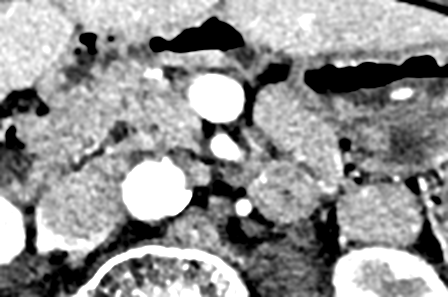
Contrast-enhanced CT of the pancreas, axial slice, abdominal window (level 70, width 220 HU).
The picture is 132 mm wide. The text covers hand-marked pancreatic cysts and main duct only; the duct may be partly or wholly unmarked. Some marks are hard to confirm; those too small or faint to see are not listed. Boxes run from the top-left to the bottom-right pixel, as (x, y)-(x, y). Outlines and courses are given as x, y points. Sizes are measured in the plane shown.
{"main duct": "The main duct crosses this plane, about 3 mm in caliber.", "position": "Main duct: (153, 127).", "impression": "Main duct up to about 3 mm wide where seen."}